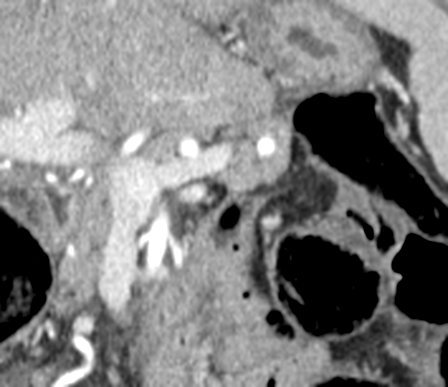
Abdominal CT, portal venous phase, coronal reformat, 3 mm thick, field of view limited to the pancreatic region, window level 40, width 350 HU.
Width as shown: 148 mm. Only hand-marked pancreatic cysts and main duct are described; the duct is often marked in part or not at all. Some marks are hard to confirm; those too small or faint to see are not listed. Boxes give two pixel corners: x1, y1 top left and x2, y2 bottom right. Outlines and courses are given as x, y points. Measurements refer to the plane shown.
The main pancreatic duct meets this plane in two places, about 3 mm in diameter. First duct segment: (104, 203). Second duct segment: (256, 160).